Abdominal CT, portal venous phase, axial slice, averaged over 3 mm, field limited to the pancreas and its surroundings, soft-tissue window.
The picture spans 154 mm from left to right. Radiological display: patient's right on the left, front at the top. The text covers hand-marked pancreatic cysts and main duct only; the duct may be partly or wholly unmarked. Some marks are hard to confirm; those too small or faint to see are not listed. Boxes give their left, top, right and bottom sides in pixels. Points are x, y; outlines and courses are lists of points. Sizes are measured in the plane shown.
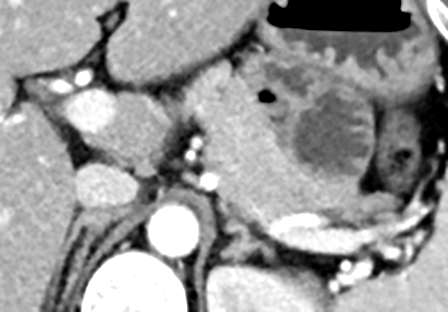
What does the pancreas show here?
No pancreatic cyst is seen on this slice. The main duct crosses this plane, about 2 mm in diameter. Main duct at (220, 90).